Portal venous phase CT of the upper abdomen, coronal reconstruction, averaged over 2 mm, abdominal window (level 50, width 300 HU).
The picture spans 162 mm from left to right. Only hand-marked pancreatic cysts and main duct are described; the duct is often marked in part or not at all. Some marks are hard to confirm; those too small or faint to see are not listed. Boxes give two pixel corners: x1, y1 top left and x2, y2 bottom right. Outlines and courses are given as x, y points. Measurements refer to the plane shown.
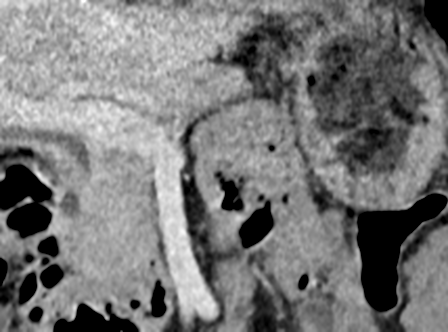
A cyst is seen in the pancreas; it measures about 12 x 7 mm here. Its attenuation is about 15 HU; the surrounding tissue measures about 85 HU. The main pancreatic duct is cut across, about 3 mm in caliber. Cyst at x1=60 y1=189 x2=79 y2=219. Position of the main duct: (201, 82).